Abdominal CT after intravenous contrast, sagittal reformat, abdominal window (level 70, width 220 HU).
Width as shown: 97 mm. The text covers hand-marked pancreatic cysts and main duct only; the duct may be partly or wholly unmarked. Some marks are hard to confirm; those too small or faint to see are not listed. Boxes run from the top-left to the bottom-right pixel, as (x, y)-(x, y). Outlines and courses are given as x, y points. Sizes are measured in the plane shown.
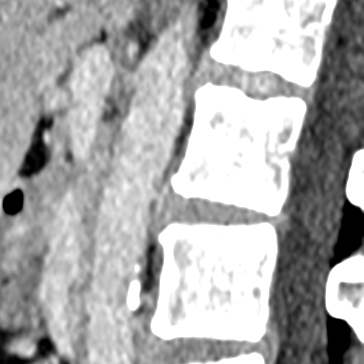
Findings: Pancreatic cystic lesion, about 5 mm in this plane. It lies about 12 mm from the main duct. The main pancreatic duct is cut across, about 3 mm wide. Cyst at (112, 113). Position of the main duct: (68, 154).
Conclusion: 5 mm cystic lesion in the pancreas. Main pancreatic duct up to about 3 mm in this view.